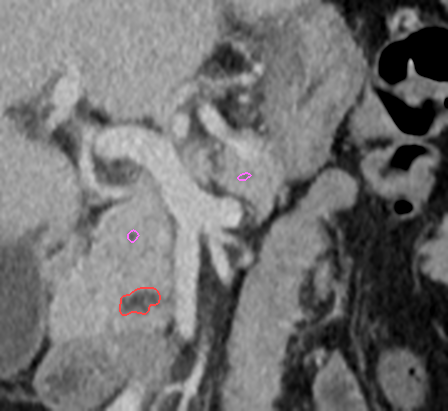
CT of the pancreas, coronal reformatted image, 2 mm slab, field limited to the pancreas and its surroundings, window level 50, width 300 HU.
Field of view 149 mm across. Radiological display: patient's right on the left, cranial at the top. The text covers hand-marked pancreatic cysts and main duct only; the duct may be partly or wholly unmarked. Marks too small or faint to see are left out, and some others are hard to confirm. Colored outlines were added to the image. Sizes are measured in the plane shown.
The red outline marks a pancreatic cyst. The pink outline marks the main pancreatic duct. A cyst is seen in the pancreas; it measures about 14 by 8 mm here. Its attenuation is about 10 HU; the surrounding tissue measures about 80 HU. The main pancreatic duct meets this plane in two places, about 3 mm in caliber.